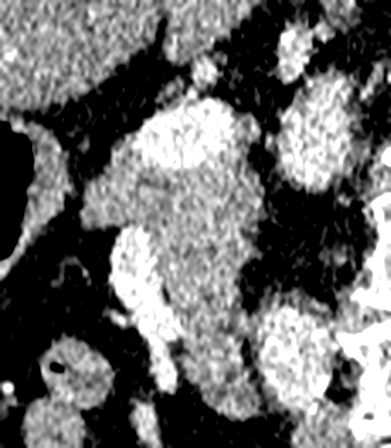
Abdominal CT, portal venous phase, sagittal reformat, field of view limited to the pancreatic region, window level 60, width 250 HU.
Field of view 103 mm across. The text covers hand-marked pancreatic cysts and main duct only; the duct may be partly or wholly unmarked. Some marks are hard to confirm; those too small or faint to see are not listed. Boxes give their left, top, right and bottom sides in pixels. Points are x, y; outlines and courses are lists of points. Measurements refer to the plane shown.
On this image: An 11 mm stretch of the main pancreatic duct lies in the plane, about 3 mm wide. Course of the main duct: (139, 183) (168, 188).
Summary: Main duct up to about 3 mm wide where seen.